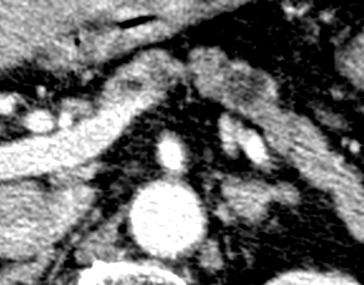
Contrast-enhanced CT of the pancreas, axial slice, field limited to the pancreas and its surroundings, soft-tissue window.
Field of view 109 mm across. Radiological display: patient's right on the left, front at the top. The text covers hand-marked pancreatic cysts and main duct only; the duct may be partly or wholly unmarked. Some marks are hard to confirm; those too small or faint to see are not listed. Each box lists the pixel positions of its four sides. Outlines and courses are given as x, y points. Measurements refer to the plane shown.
Findings: A cyst is seen in the pancreas; it measures about 12 by 11 mm here. Its attenuation is about 0 HU. The main duct crosses this plane, about 3 mm in caliber. Cyst at left=230, top=73, right=264, bottom=106. Main duct: (132, 84).
Summary: Cyst in the pancreas. Main duct up to about 3 mm wide where seen.